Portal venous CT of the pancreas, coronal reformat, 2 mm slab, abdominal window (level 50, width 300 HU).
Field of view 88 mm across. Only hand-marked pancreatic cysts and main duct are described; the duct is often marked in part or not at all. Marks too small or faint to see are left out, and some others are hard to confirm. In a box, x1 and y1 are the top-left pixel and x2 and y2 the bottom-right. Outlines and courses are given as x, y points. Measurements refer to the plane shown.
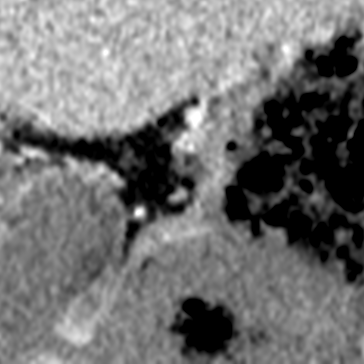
- Cysts: There is a pancreatic cystic lesion, measuring about 6 x 4 mm on this plane.
- Position: Position of the cyst: x1=118 y1=154 x2=140 y2=170.
- Impression: Cystic lesion in the pancreas.